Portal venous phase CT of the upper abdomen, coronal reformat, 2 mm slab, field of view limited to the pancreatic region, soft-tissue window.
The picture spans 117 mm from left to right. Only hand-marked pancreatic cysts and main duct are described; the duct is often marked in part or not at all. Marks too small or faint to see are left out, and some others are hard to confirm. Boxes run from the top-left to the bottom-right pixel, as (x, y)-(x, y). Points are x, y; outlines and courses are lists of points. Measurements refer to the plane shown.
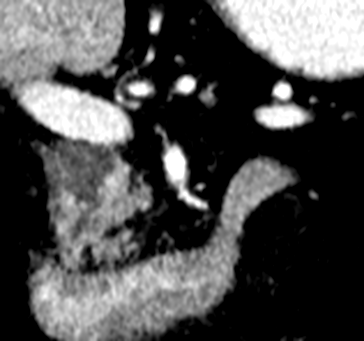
Description: This plane shows a cyst in the pancreas, about 23 by 18 mm. Its attenuation is about 20 HU. Position of the cyst: (58, 144)-(113, 206).
IMPRESSION: Pancreatic cyst, up to 23 mm.